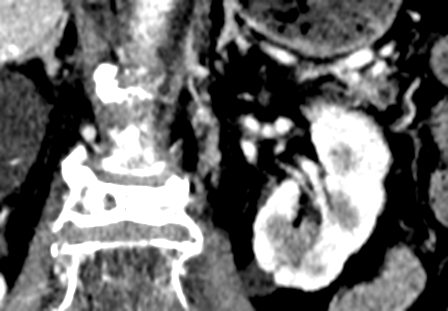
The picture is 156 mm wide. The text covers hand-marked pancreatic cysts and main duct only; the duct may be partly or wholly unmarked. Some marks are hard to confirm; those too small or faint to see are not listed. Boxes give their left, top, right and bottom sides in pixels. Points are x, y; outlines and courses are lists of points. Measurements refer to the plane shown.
Portal venous CT of the pancreas, coronal reformat, 2 mm thick, field of view limited to the pancreatic region, window level 70, width 220 HU.
- Cysts: There is a pancreatic cystic lesion, measuring about 5 mm on this plane.
- Position: Cyst: left=378, top=88, right=389, bottom=101.
- Impression: Cystic lesion in the pancreas.